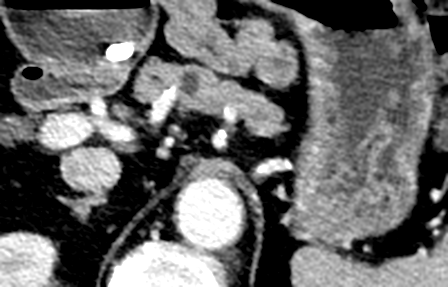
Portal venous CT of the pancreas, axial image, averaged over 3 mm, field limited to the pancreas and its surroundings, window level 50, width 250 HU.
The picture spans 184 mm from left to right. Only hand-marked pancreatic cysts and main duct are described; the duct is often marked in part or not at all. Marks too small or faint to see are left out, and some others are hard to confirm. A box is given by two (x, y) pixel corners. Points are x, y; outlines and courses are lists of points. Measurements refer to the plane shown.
On this image: There is a pancreatic cystic lesion, measuring about 11 x 8 mm on this slice. Its attenuation is about 15 HU. The main pancreatic duct is cut across, about 3 mm in diameter. Cyst: (180, 72)-(198, 96). Main duct: (155, 78).
IMPRESSION: Cystic lesion in the pancreas. Main pancreatic duct up to about 3 mm in this view.